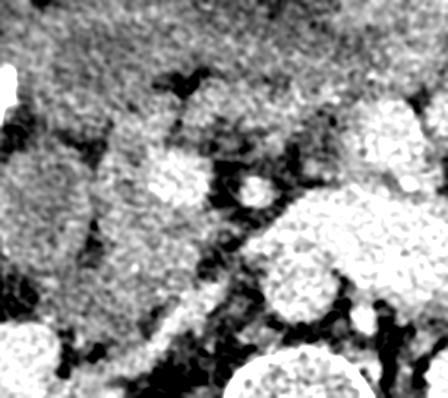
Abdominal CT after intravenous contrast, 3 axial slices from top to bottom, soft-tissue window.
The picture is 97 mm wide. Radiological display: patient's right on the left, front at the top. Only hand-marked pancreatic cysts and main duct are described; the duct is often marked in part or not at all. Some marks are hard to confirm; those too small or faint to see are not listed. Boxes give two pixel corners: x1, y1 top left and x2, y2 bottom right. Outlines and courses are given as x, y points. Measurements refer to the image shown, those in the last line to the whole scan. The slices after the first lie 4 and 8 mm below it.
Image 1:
Pancreatic cyst, about 6 x 4 mm in this plane. Position of the cyst: x1=125 y1=144 x2=144 y2=166.
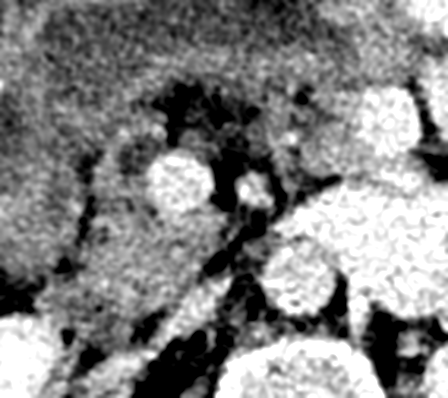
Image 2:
A cyst is seen in the pancreas; it measures about 11 x 7 mm here. Cyst: x1=118 y1=135 x2=156 y2=179.
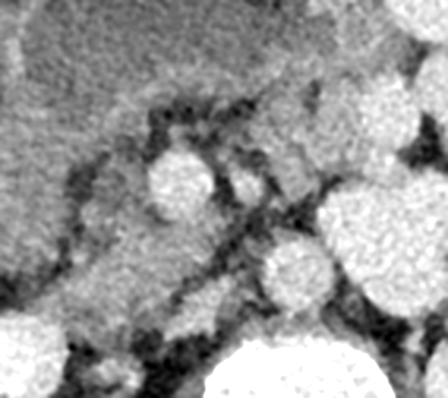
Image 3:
Pancreatic cyst, about 9 x 6 mm in this plane. Cyst at x1=97 y1=172 x2=127 y2=214.
IMPRESSION: Largest pancreatic cyst up to 21 mm.